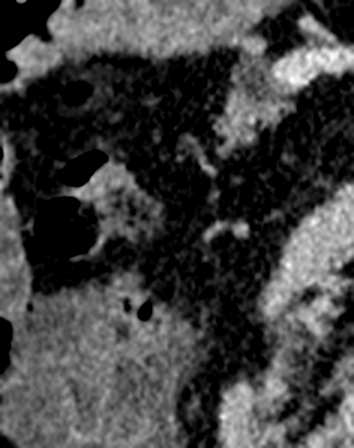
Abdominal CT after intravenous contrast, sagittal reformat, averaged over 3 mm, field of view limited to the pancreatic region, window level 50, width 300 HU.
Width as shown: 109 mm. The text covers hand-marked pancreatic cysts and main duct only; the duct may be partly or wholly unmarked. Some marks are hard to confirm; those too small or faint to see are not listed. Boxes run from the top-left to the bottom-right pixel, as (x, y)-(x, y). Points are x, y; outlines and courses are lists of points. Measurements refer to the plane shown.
This plane shows a cyst in the pancreas, about 1.6 x 1.2 cm. It measures about -5 HU. Outline of the cyst: (244, 58) (251, 61) (262, 62) (266, 65) (267, 70) (264, 76) (264, 83) (273, 92) (271, 99) (254, 104) (236, 89) (231, 78) (231, 72) (233, 67).